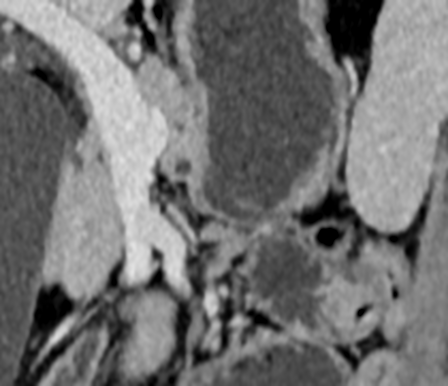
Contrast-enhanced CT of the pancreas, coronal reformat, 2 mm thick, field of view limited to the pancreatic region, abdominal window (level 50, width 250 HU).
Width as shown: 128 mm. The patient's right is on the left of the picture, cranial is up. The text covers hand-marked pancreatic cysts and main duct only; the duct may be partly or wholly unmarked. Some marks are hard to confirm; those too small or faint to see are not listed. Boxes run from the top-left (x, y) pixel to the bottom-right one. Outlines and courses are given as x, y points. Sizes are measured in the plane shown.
On this image: Pancreatic cyst, about 7 by 5 mm in this plane. The main pancreatic duct meets this plane in two places, about 3 mm in diameter. Cyst: (174, 152) to (190, 176). First duct segment at (100, 157). Second duct segment at (179, 126).
Conclusion: 7 mm cyst in the pancreas. Main duct up to about 3 mm wide where seen.